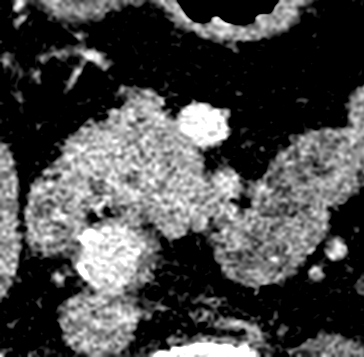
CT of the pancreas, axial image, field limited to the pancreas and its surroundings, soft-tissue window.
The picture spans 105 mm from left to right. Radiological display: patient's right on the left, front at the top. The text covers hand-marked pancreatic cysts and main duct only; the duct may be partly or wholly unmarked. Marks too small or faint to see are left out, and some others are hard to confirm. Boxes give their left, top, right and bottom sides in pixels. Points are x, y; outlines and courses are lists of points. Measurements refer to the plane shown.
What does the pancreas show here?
The main duct crosses this plane, about 3 mm in diameter. Main duct at (127, 178).